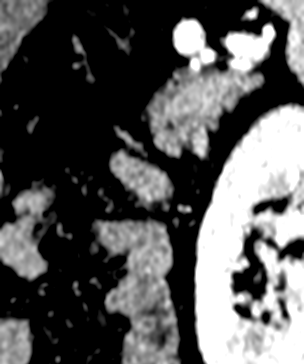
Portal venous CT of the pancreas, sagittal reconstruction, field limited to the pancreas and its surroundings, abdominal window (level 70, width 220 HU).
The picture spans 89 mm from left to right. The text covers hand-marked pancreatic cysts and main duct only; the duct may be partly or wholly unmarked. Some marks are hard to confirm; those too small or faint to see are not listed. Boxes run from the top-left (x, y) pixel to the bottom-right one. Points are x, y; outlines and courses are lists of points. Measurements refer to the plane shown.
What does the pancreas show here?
There is a pancreatic cystic lesion, measuring about 4 mm on this plane. Position of the cyst: (169, 126).